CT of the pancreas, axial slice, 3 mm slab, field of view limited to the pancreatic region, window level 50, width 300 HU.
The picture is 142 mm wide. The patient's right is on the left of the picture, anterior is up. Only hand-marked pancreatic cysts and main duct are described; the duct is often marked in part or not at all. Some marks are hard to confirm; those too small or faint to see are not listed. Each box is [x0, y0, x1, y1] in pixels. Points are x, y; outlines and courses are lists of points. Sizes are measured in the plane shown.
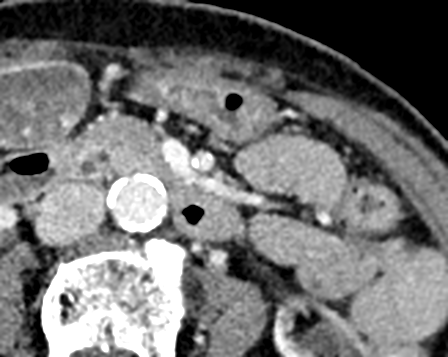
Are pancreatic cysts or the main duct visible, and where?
This slice does not pass through a cyst. The main pancreatic duct is cut across, about 3 mm in diameter. Main duct at (103, 157).